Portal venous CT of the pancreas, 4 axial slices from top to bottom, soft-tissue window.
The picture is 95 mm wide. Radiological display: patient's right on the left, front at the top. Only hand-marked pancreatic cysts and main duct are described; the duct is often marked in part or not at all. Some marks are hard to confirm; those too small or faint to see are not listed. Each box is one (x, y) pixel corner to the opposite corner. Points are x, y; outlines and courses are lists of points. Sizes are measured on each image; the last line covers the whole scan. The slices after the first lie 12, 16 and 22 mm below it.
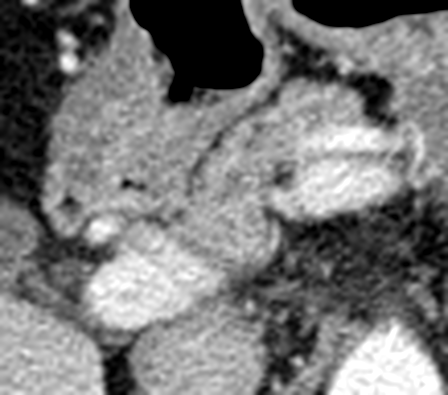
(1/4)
No pancreatic cyst is seen on this slice. The main duct can be followed for about 8 mm on this slice, about 2 mm wide. The main duct runs through 222,197 235,176.
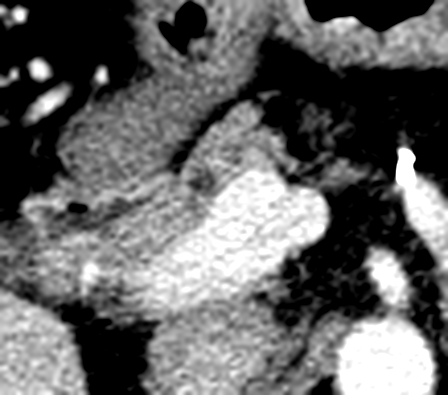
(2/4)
Pancreatic cyst, about 7 x 5 mm in this plane. Cyst at (190, 171) to (221, 196).
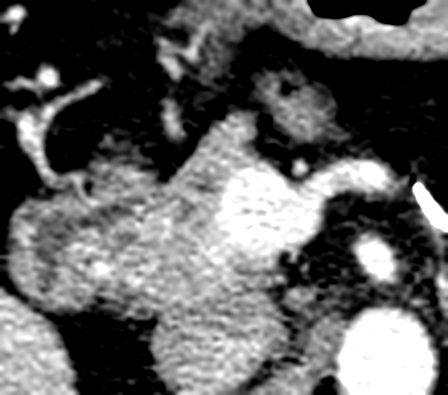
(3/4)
There is a pancreatic cyst, measuring about 4 mm on this slice. Cyst at (204, 185).
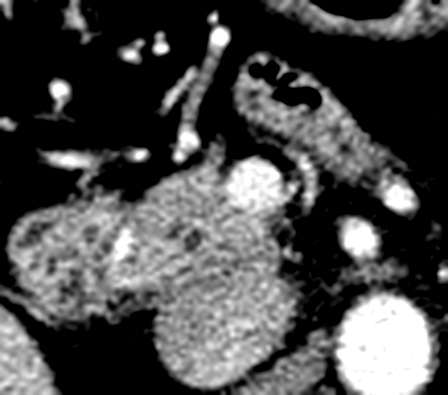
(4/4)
There is a pancreatic cyst, measuring about 8 x 5 mm on this slice. Position of the cyst: (169, 223) to (205, 250).
Conclusion: Two cystic lesions of the pancreas, the largest 10 mm.